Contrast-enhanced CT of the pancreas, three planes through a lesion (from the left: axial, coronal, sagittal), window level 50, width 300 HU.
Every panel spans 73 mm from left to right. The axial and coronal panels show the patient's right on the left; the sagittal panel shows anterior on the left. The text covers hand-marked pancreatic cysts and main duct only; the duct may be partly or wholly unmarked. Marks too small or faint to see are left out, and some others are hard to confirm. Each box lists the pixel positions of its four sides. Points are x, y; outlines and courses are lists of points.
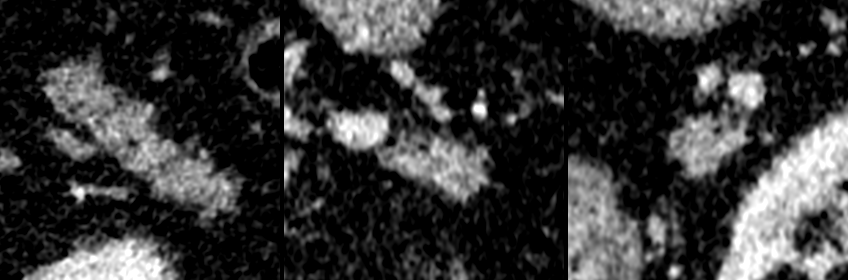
Pancreatic cystic lesion, seen in three planes. Dimensions on these planes: 3 (transverse) x 3 (AP) x 3 (craniocaudal) mm. Position of the cyst on the axial panel: (133, 144). Position of the cyst on the coronal panel: (423, 146). Cyst on the sagittal panel at (718, 131).